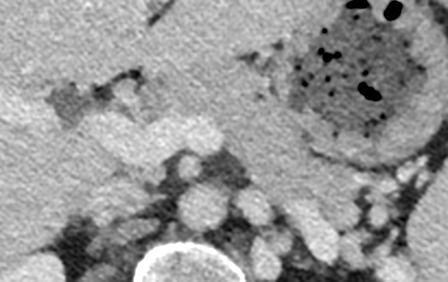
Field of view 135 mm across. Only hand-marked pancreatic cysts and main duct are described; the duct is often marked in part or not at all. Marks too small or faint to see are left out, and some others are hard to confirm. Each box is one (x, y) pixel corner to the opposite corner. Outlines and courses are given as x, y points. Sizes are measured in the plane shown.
Contrast-enhanced CT of the pancreas, axial slice, window level 40, width 350 HU.
A cystic lesion is seen in the pancreas; it measures about 3 mm here. Position of the cyst: (259, 96).